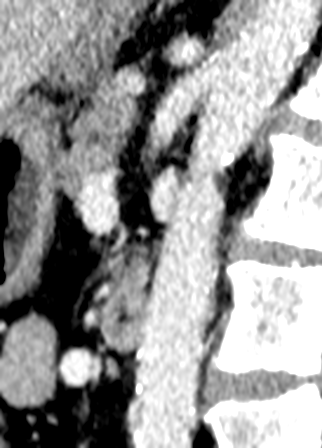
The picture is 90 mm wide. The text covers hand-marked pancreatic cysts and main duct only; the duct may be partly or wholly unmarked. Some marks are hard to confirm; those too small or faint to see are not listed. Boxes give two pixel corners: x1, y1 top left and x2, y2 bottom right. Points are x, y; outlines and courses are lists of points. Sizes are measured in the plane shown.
CT of the pancreas, sagittal reformatted image, 2 mm slab, abdominal window (level 50, width 250 HU).
This plane does not pass through a cyst. The main pancreatic duct is cut across, about 2 mm wide. Main duct at (95, 138).